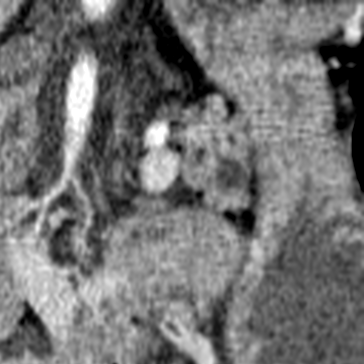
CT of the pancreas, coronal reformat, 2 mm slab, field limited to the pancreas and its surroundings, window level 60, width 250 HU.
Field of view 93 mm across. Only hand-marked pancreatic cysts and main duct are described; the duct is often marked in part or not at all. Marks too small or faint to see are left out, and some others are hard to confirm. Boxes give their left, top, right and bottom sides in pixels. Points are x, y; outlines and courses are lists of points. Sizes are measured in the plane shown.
A cystic lesion is seen in the pancreas; it measures about 9 by 8 mm here. Cyst at left=215, top=160, right=249, bottom=188.